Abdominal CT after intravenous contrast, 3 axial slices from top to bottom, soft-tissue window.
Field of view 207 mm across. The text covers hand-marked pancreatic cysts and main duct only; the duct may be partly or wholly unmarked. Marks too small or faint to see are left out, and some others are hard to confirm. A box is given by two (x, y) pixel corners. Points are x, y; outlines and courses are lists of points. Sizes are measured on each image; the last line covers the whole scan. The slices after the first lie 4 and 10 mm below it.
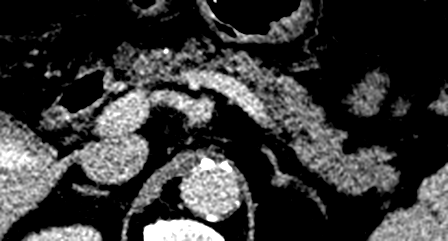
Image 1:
A cyst is seen in the pancreas; it measures about 12 x 10 mm here. Cyst: (114, 43)-(137, 67).
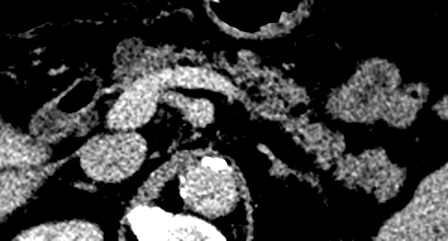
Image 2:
A cyst is seen in the pancreas; it measures about 15 by 12 mm here. Position of the cyst: (115, 38)-(143, 67).
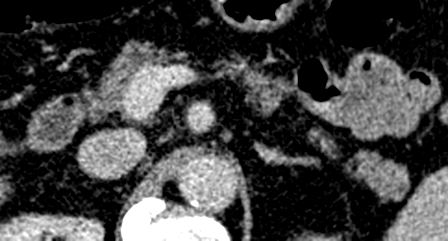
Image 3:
There is a pancreatic cyst, measuring about 9 by 4 mm on this slice. Position of the cyst: (131, 45)-(142, 62).
IMPRESSION: One cyst in the pancreas, 18 mm.